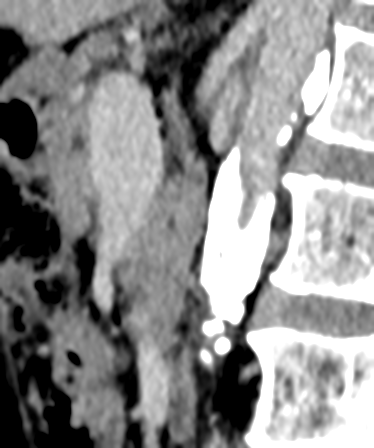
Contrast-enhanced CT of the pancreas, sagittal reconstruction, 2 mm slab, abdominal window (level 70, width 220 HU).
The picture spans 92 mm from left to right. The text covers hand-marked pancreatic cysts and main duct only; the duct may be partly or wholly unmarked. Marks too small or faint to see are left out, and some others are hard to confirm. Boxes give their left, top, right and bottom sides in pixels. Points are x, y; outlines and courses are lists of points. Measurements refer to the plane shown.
Description: This plane does not pass through a cyst. The main pancreatic duct is cut across, about 3 mm in diameter. Position of the main duct: (77, 145).
Summary: Main duct up to about 3 mm wide where seen.